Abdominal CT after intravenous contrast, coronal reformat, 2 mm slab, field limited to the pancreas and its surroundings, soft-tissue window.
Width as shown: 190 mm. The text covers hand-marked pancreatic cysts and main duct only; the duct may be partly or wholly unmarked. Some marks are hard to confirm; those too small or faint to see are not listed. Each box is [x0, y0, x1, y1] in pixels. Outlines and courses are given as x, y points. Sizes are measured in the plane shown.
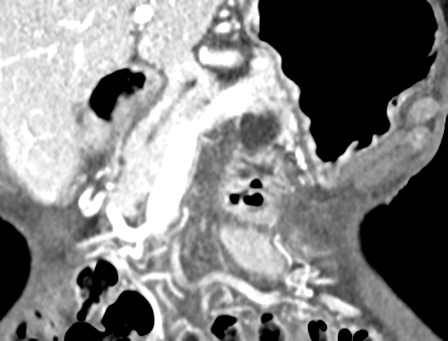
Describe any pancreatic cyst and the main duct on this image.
A cystic lesion is seen in the pancreas; it measures about 19 x 17 mm here. Its attenuation is about 10 HU; the surrounding tissue measures about 115 HU. The main duct is cut in two separate segments on this plane, about 3 mm in diameter. Cyst at [238, 112, 279, 150]. First duct segment at (150, 136). Second duct segment: (190, 84).